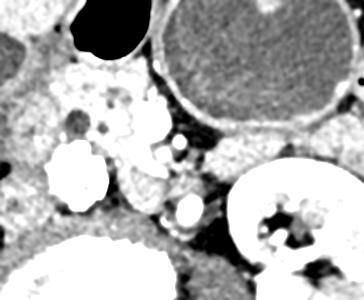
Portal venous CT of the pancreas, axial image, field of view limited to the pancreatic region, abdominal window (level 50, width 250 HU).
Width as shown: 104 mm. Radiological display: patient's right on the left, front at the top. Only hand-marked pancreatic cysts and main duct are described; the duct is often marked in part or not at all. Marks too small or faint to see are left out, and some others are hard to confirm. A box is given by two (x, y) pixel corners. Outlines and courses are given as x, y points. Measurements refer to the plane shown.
There is a pancreatic cyst, measuring about 9 x 7 mm on this slice. Cyst at (101, 87)-(129, 108).